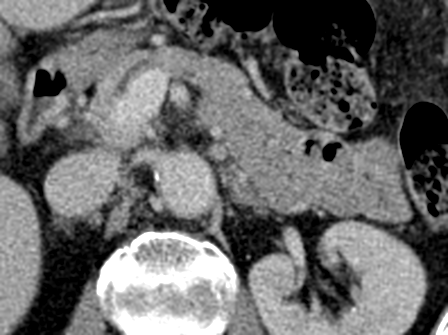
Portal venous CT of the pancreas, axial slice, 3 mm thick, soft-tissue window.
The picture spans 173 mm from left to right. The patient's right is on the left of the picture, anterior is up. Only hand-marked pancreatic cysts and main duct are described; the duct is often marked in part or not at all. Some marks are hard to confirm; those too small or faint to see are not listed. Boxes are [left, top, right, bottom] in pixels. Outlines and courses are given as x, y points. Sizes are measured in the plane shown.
The main pancreatic duct runs in this plane for about 15 mm, about 3 mm in caliber. Course of the main duct: 121,89 127,76 145,62.